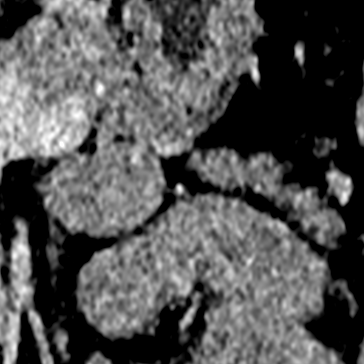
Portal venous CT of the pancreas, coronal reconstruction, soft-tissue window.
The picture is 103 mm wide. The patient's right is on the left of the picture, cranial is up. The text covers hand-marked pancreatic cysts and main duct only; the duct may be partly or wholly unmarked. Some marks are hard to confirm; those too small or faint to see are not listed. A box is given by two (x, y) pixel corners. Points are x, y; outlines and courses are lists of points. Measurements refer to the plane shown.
This plane shows a cyst in the pancreas, about 6 by 2 mm. Position of the cyst: (117, 105)-(124, 126).